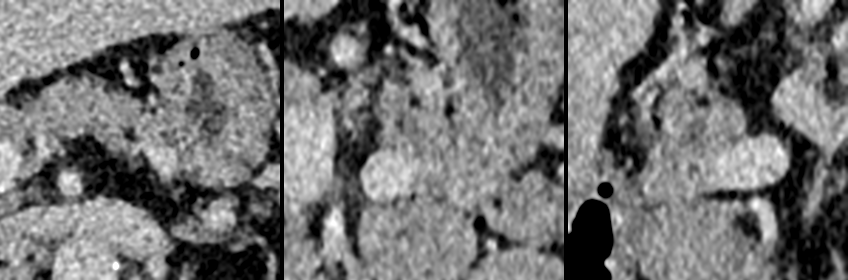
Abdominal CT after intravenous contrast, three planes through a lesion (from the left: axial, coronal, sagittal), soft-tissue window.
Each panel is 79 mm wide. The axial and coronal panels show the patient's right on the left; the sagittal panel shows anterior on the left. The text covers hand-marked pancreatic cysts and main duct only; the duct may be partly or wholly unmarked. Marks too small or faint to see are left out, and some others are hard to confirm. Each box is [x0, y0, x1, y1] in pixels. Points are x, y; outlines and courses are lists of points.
On this image: The three planes cross in a pancreatic cystic lesion. Here it spans about 4 mm from side to side, 4 mm from front to back and 5 mm from top to bottom. Cyst on the axial panel at (129, 134). Cyst on the coronal panel: [408, 92, 421, 109]. Cyst on the sagittal panel: (702, 100).
Impression: 5 mm cystic lesion in the pancreas.